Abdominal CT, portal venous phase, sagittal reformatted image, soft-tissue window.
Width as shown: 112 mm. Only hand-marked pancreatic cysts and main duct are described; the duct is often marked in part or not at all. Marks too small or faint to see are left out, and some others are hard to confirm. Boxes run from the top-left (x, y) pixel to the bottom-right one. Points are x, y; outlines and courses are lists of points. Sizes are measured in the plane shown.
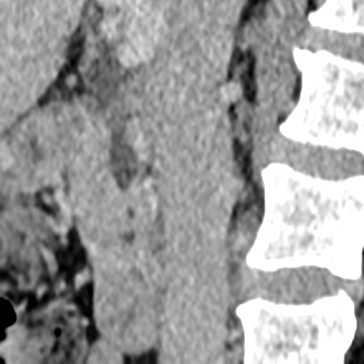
There is a pancreatic cyst, measuring about 5 mm on this plane. The distance from it to the main pancreatic duct is about 4 mm. The main pancreatic duct is cut across, about 3 mm in diameter. Cyst: (129, 237). Main duct: (130, 212).